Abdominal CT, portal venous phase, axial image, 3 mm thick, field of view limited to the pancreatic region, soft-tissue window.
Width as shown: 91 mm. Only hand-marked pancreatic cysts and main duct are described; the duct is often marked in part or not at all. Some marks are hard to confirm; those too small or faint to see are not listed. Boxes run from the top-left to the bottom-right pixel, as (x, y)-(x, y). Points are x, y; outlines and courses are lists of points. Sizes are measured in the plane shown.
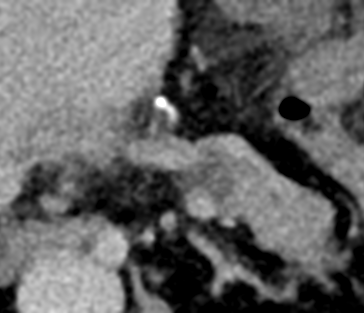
A cystic lesion is seen in the pancreas; it measures about 12 x 9 mm here. Its attenuation is about 40 HU; the surrounding tissue measures about 65 HU. Cyst: (196, 154)-(230, 202).